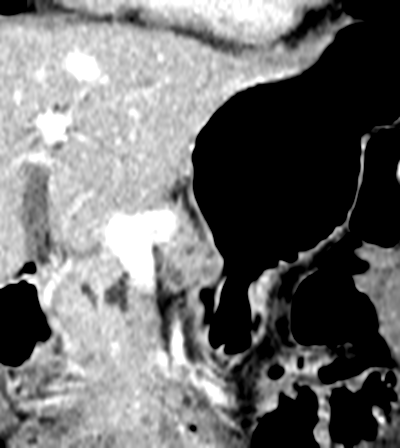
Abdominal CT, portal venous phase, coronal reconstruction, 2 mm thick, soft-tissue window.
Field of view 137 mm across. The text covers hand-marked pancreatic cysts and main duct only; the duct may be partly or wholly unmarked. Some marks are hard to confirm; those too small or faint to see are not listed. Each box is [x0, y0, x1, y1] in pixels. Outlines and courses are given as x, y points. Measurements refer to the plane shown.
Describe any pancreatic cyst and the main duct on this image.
A cystic lesion is seen in the pancreas; it measures about 13 x 8 mm here. It measures about 30 HU, against about 140 HU in the tissue around it. The main duct is cut in two separate segments on this plane, about 3 mm in diameter. The edge of the cyst runs through 124,273 128,279 126,286 126,309 122,311 115,304 108,303 105,300 105,295 108,288 115,284. Position of the first duct segment: (85, 289). Second duct segment: (190, 249).